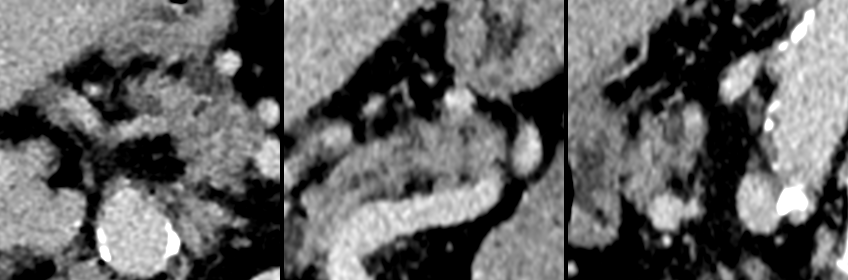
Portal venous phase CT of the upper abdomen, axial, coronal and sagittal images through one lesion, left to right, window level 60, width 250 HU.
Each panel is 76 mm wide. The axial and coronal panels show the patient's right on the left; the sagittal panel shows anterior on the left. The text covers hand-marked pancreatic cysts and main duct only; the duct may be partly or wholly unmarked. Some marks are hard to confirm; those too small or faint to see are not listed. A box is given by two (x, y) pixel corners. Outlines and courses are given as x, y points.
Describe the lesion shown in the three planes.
All three panels show a cystic lesion in the pancreas. Here it spans about 5 mm from side to side, 5 mm from front to back and 6 mm from top to bottom. The panels also cut two other cystic lesions. The main duct can be seen on the coronal and sagittal panels, about 3 mm wide. Position of the cyst on the axial panel: (143, 96)-(160, 113). Position of the cyst on the coronal panel: (404, 124)-(422, 145). Cyst on the sagittal panel: (664, 122)-(681, 141).